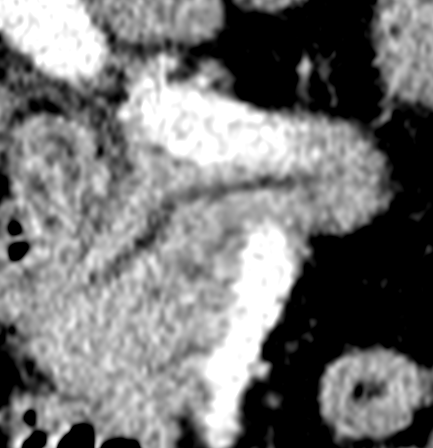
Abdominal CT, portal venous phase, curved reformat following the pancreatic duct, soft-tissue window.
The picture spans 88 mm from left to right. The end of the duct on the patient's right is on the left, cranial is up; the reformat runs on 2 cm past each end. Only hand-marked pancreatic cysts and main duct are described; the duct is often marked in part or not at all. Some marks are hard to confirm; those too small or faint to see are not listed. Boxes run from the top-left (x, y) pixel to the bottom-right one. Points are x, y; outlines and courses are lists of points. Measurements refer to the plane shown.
Findings: The main pancreatic duct can be followed for about 45 mm in one stretch, and one shorter segment is also cut; it is about 4 mm in diameter. The first duct segment runs through 96,277 119,262. The second duct segment runs through 138,247 163,214 202,195 244,186 286,183 324,175.
Conclusion: Main pancreatic duct up to about 4 mm in this view.